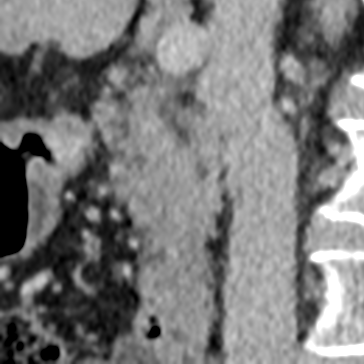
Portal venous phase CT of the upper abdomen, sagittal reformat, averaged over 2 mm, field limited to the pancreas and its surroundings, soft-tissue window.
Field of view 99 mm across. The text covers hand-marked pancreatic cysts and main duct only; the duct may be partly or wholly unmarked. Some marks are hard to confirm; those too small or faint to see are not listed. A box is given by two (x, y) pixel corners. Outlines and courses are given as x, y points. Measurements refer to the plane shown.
Findings: Pancreatic cystic lesion, about 3 mm in this plane. Cyst at (138, 160).
IMPRESSION: Pancreatic cystic lesion.